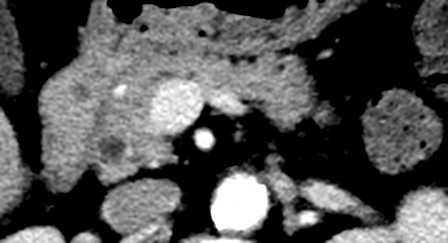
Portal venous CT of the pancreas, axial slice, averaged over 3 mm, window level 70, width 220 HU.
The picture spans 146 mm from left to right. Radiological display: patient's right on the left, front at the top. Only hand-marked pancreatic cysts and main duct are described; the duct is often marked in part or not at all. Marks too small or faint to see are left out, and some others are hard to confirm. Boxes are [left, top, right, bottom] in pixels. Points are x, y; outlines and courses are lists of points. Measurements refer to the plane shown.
FINDINGS: The main pancreatic duct is cut across, about 3 mm in caliber. Main duct at (163, 73).
Summary: Main pancreatic duct up to about 3 mm in this view.